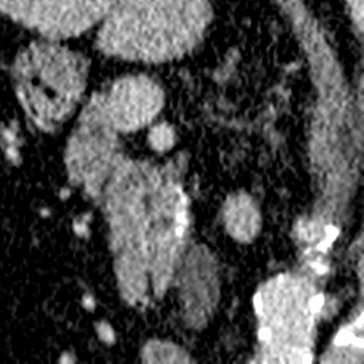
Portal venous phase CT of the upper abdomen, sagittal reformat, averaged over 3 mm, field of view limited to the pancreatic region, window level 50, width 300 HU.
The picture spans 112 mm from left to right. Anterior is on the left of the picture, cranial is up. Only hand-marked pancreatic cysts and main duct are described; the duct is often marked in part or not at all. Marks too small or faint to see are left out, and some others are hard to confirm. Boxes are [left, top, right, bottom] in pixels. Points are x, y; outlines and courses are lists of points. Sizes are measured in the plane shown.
Findings: This plane shows a cystic lesion in the pancreas, about 29 x 14 mm. It measures about 5 HU. The main pancreatic duct is cut across, about 3 mm in diameter. Cyst at [174, 240, 222, 334]. Main duct at (98, 132).
IMPRESSION: Pancreatic cystic lesion, up to 29 mm. Main duct up to about 3 mm wide where seen.